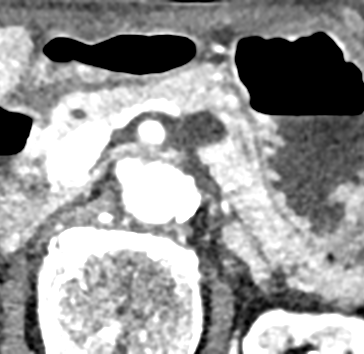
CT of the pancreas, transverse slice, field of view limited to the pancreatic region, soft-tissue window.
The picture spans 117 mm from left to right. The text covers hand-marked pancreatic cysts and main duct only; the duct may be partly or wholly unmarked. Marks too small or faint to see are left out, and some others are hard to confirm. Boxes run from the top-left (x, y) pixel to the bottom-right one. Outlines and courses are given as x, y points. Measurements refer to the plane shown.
- Cysts: Pancreatic cyst, about 15 by 11 mm in this plane.
- Measurements: The distance from it to the main pancreatic duct is about 4 mm.
- Main duct: The main pancreatic duct meets this plane in two places, about 3 mm in caliber.
- Position: Outline of the cyst: 202,111 209,112 217,118 223,124 226,134 223,138 217,141 205,145 198,145 185,130 184,119 189,115. First duct segment: (76, 113). The second duct segment runs through 240,134 248,158.
- Impression: Pancreatic cyst. Main pancreatic duct up to about 3 mm in this view.